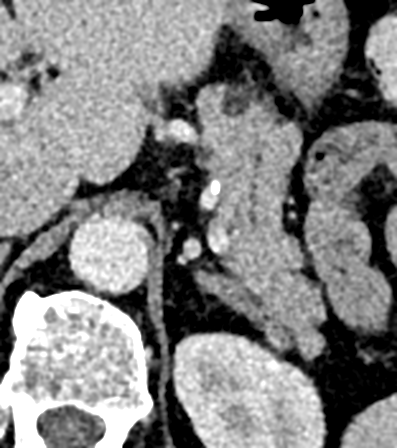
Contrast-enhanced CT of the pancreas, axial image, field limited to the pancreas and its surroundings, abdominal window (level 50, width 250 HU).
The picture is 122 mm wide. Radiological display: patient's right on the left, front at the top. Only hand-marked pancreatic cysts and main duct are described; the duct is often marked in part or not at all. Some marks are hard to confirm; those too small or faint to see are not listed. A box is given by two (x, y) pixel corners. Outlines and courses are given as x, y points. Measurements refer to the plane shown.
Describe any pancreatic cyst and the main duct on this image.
Pancreatic cyst, about 11 by 9 mm in this plane. Its attenuation is about 5 HU. The main duct is cut in two separate segments on this slice, about 3 mm in diameter. Cyst: (221, 84)-(251, 116). First duct segment at (258, 157). The second duct segment runs through (253, 190) (253, 219).